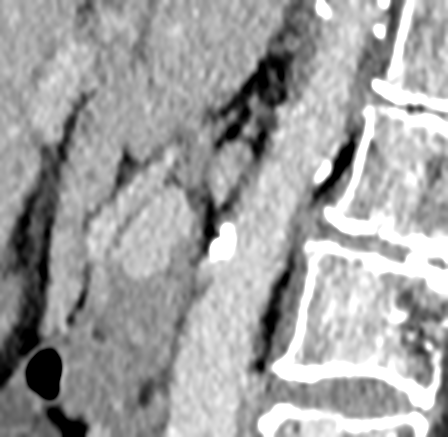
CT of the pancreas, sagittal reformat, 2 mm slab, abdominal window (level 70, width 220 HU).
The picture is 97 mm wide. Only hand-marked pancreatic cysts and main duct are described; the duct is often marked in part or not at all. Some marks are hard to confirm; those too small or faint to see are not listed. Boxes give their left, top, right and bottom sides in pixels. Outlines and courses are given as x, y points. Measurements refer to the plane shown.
A cyst is seen in the pancreas; it measures about 9 x 4 mm here. The main duct crosses this plane, about 3 mm wide. Outline of the cyst: (165, 372) (169, 377) (168, 384) (156, 387) (150, 402) (141, 407) (137, 400) (140, 384) (147, 379) (156, 379). Main duct at (98, 335).